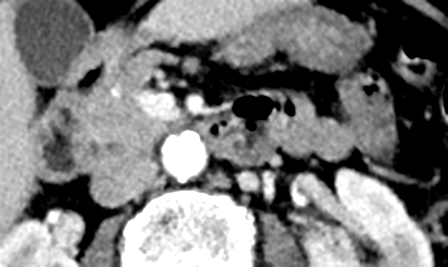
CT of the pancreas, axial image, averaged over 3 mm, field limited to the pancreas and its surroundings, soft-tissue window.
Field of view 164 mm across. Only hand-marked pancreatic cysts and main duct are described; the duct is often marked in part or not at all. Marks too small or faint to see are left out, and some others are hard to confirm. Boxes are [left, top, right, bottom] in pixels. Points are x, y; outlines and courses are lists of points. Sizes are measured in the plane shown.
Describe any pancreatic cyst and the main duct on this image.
The main duct crosses this plane, about 3 mm in caliber. Main duct at (109, 146).